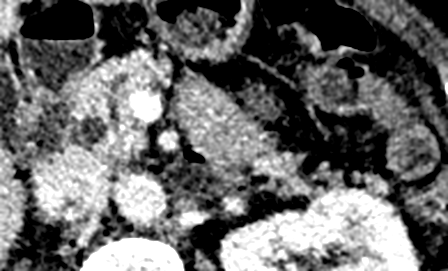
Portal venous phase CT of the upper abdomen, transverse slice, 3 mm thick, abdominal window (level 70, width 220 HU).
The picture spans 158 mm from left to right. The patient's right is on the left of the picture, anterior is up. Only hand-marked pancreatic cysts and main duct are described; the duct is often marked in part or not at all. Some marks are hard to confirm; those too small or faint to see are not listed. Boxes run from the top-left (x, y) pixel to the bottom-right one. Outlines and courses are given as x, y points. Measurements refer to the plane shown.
FINDINGS: This slice does not pass through a cyst. The main pancreatic duct is cut across, about 3 mm wide. Main duct: (122, 79).
IMPRESSION: Main duct up to about 3 mm wide where seen.